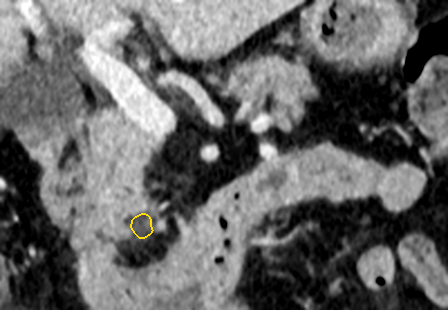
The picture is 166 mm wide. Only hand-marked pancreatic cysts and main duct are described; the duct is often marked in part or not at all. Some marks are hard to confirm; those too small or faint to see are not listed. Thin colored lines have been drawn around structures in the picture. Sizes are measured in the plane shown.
CT of the pancreas, coronal reformatted image, field limited to the pancreas and its surroundings, soft-tissue window.
Findings: The structure outlined in yellow is a cystic lesion of the pancreas. This plane shows a cystic lesion in the pancreas, about 8 mm. Its attenuation is about 10 HU.
Impression: Pancreatic cystic lesion.